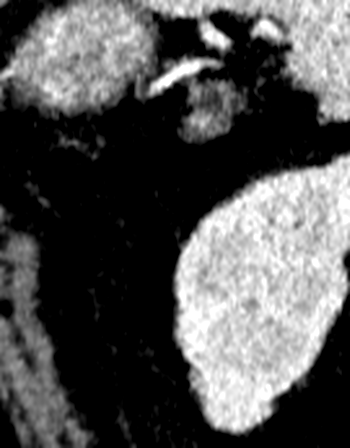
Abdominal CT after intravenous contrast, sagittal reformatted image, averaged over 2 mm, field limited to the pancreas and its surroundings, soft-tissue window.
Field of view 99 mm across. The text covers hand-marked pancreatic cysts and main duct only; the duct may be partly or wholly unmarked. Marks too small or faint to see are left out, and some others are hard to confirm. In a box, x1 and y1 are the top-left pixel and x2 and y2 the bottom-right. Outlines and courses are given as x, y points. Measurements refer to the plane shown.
This plane shows a cyst in the pancreas, about 8 by 7 mm. Cyst: x1=193 y1=84 x2=220 y2=109.